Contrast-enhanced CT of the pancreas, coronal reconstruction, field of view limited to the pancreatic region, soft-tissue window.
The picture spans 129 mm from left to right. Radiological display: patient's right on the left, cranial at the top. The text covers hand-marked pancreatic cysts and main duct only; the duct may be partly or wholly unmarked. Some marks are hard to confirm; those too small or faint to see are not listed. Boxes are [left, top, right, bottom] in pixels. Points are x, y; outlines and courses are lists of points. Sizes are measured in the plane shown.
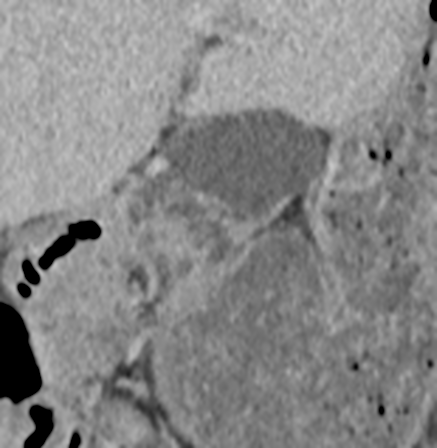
FINDINGS: Four cystic areas are seen in the pancreas on this plane. They are listed from left to right, the upper first where one lies above another. The first measures about 5 mm. The second measures about 5 mm. The third is about 10 x 5 mm. The fourth is about 58 x 33 mm. The first, third and fourth are parts of one lesion that join on other planes. The second and fourth lie within 3 mm of each other; together they span about 62 x 34 mm. The fourth measures about 10 HU, against about 65 HU in the tissue around it. First area: [133, 159, 148, 175]. Second area: [130, 208, 139, 223]. Outline of the third area: 198,217 203,220 211,220 219,223 223,228 221,239 207,236 202,231 193,230 191,225. The edge of the fourth area runs through 249,108 282,109 324,140 325,154 312,180 279,200 260,219 237,219 231,206 198,189 173,199 176,203 191,200 204,208 202,213 190,212 175,222 169,205 159,199 147,213 145,199 135,191 168,168 170,157 186,138 207,119.
Impression: Two cystic lesions of the pancreas on this image.